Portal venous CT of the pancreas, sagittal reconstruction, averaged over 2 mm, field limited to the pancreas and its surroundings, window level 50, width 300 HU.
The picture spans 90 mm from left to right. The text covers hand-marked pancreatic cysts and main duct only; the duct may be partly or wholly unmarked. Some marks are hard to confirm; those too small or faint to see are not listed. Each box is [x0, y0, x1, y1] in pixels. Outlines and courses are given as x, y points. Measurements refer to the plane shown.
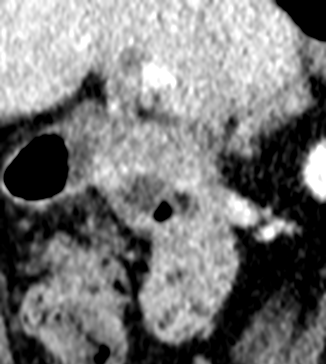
On this image: There is a pancreatic cystic lesion, measuring about 1.3 x 1.1 cm on this plane. Its attenuation is about 15 HU. Outline of the cyst: 152,172 158,175 164,186 156,197 152,207 145,212 126,204 121,197 121,194 128,187 125,180 128,177 138,174.
Summary: Cystic lesion in the pancreas.